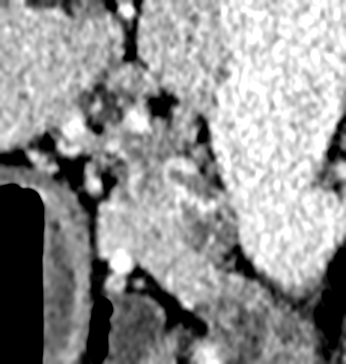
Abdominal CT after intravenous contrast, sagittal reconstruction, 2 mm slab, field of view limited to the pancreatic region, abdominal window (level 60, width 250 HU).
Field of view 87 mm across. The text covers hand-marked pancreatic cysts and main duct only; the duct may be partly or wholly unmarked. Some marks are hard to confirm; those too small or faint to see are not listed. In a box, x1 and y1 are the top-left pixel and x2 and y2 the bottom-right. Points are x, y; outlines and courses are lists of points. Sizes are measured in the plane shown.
{"cysts": "This plane shows a cyst in the pancreas, about 9 x 7 mm.", "position": "Cyst at x1=187 y1=222 x2=220 y2=247.", "impression": "Pancreatic cyst."}